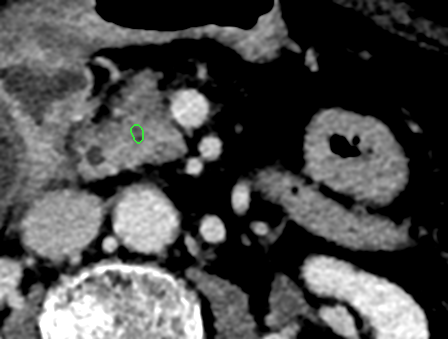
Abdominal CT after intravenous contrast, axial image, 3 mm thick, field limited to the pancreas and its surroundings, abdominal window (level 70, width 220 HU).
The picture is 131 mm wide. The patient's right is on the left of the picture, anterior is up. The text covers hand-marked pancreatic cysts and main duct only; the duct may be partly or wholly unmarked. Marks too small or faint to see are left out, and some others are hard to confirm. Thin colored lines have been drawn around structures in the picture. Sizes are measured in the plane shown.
FINDINGS: The structure outlined in green is the main pancreatic duct. This slice does not pass through a cyst. The main pancreatic duct is cut across, about 3 mm wide.
Impression: Main duct up to about 3 mm wide where seen.